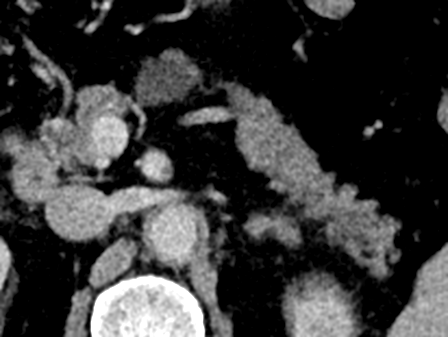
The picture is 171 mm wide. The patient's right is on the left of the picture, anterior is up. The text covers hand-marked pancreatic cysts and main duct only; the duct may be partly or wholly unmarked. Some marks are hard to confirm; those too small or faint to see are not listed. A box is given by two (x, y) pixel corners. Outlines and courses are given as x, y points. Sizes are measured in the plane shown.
Portal venous phase CT of the upper abdomen, axial slice, averaged over 3 mm, field of view limited to the pancreatic region, window level 50, width 250 HU.
A cyst is seen in the pancreas; it measures about 24 x 20 mm here. Its attenuation is about 5 HU. Cyst: (135, 58)-(193, 104).